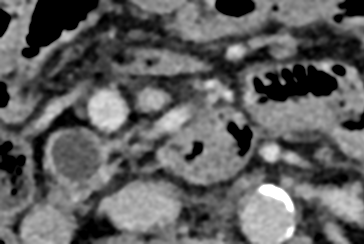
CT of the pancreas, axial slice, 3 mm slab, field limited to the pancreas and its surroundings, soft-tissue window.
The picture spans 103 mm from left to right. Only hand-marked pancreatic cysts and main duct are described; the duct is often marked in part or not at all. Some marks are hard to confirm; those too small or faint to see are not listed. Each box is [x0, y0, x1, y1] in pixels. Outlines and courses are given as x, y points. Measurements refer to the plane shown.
This slice shows a cyst in the pancreas, about 15 by 13 mm. It measures about 5 HU. The edge of the cyst runs through 70,132 81,132 85,134 95,145 99,153 100,163 97,170 89,178 81,181 73,181 62,176 57,171 52,157 52,148 55,141 61,135.